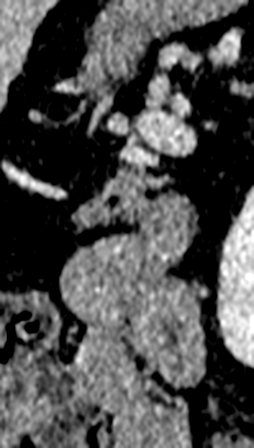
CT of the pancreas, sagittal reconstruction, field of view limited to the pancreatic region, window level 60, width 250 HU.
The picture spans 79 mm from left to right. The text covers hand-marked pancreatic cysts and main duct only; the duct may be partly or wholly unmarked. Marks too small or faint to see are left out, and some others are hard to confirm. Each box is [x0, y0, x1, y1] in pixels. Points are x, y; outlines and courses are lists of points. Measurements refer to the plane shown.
There is a pancreatic cyst, measuring about 5 mm on this plane. Cyst at [106, 194, 120, 209].